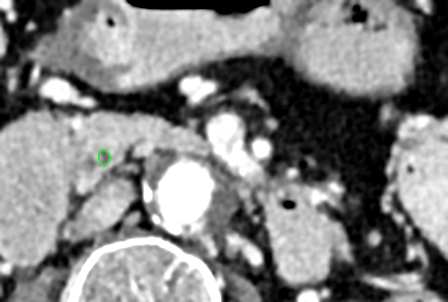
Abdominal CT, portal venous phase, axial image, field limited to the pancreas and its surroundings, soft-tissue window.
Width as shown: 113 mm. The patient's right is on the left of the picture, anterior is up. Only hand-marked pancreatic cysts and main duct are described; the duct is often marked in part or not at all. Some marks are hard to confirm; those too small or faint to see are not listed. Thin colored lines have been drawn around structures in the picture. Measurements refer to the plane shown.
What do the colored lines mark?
The structure outlined in green is the main pancreatic duct. No pancreatic cyst is seen on this slice. The main duct crosses this plane, about 4 mm in diameter.